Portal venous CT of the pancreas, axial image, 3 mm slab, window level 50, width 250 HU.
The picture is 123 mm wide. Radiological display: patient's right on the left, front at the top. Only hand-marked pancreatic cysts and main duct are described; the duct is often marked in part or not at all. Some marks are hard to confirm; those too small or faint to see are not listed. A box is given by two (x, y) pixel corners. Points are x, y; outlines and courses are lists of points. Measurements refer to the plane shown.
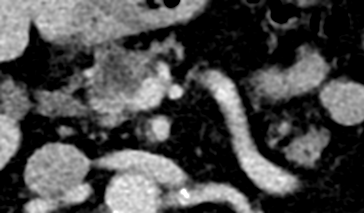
Description: A cyst is seen in the pancreas; it measures about 17 x 8 mm here. Position of the cyst: (101, 50)-(140, 95).
Impression: Cyst in the pancreas.